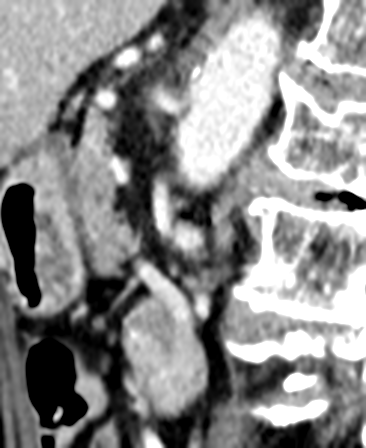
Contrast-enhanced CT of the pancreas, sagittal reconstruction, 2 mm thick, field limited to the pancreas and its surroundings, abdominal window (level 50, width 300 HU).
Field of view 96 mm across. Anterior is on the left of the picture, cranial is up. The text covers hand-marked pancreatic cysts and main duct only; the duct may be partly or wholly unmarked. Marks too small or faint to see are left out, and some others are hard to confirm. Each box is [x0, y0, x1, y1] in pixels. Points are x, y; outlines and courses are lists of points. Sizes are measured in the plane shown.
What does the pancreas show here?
No pancreatic cyst is seen on this plane. The main duct crosses this plane, about 2 mm in caliber. Main duct at (99, 198).